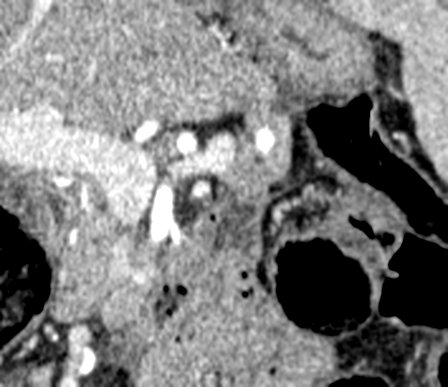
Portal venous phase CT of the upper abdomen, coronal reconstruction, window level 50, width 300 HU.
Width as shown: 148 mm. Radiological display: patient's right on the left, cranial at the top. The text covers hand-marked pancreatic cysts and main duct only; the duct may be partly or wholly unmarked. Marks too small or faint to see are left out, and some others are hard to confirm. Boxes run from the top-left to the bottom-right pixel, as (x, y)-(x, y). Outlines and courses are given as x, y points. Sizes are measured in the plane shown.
- Cysts: This plane does not pass through a cyst.
- Main duct: The main pancreatic duct meets this plane in two places, about 3 mm in caliber.
- Position: First duct segment at (101, 204). Position of the second duct segment: (258, 159).
- Impression: Main duct up to about 3 mm wide where seen.